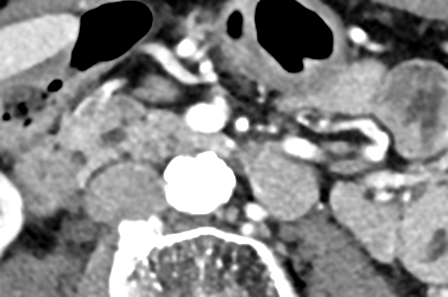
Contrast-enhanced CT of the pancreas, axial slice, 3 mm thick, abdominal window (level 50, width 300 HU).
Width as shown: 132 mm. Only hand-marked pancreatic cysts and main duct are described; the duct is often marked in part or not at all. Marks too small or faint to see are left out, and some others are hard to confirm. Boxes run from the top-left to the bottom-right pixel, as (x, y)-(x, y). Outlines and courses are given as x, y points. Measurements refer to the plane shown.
On this image: This slice does not pass through a cyst. The main duct crosses this plane, about 5 mm wide. Position of the main duct: (116, 135).
IMPRESSION: Main pancreatic duct up to about 5 mm in this view.